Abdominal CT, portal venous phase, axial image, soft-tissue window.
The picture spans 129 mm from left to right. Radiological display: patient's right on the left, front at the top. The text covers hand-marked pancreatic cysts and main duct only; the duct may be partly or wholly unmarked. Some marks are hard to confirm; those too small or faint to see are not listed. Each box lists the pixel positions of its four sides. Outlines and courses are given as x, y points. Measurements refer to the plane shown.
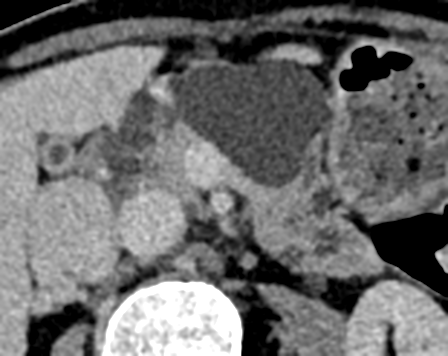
{"cysts": "There are four pancreatic cystic lesions in view. They are listed from left to right, the upper first where one lies above another. The first is about 6.7 x 3.6 cm. The second is about 7 by 6 mm. The third is about 7 x 6 mm. The fourth is about 8 x 7 mm.", "measurements": "The first measures about 10 HU, against about 70 HU in the tissue around it. The attenuation of the second is about 20 HU. The second lies about 4 mm from the main duct. The attenuation of the third is about 5 HU; the surrounding tissue measures about 60 HU. The third lies about 5 mm from the main duct. The attenuation of the fourth is about 20 HU. The fourth comes within 1 mm of the main duct here.", "main duct": "The main pancreatic duct meets this plane in three places, about 4 mm in caliber.", "position": "The edge of the first cyst runs through (265, 60) (305, 66) (328, 94) (328, 120) (309, 143) (292, 182) (270, 187) (245, 177) (183, 118) (166, 130) (160, 112) (154, 117) (152, 144) (117, 154) (146, 167) (155, 162) (158, 170) (114, 180) (101, 140) (120, 125) (134, 95) (146, 92) (170, 106) (175, 82) (192, 69) (236, 69). Second cyst at left=279, top=246, right=302, bottom=268. Position of the third cyst: left=312, top=190, right=333, bottom=212. The edge of the fourth cyst runs through (324, 229) (332, 230) (337, 237) (336, 252) (330, 257) (321, 255) (314, 245) (317, 234). Position of the first duct segment: (291, 222). Position of the second duct segment: (319, 230). Third duct segment: (339, 240).", "impression": "Four pancreatic cysts in this view. Main pancreatic duct up to about 4 mm in this view."}